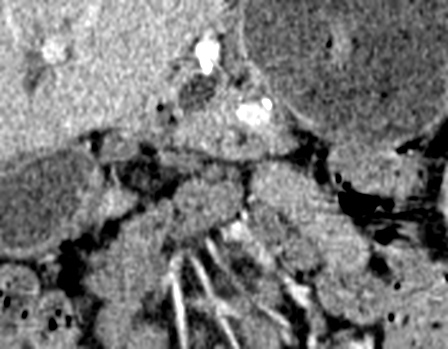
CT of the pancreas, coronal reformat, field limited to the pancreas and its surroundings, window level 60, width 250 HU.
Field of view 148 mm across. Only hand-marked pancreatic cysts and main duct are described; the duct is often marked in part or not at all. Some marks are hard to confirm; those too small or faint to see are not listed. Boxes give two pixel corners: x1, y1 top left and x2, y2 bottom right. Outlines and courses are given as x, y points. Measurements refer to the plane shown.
Findings: A cystic lesion is seen in the pancreas; it measures about 16 x 10 mm here. It measures about 15 HU. The main duct crosses this plane, about 3 mm in caliber. Cyst at x1=178 y1=74 x2=218 y2=115. Main duct: (241, 134).
IMPRESSION: Cystic lesion in the pancreas. Main duct up to about 3 mm wide where seen.